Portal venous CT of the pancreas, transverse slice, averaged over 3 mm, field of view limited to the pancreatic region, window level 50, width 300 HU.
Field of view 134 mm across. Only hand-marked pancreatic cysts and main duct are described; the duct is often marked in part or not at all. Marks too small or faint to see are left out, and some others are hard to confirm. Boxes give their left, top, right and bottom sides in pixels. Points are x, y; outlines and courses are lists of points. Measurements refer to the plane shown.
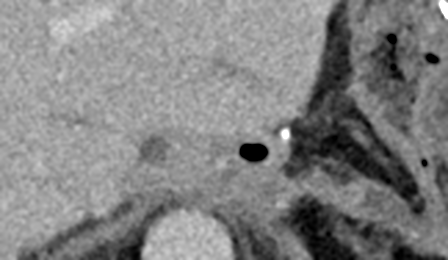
Pancreatic cyst, about 13 x 5 mm in this plane. Outline of the cyst: (373, 191) (387, 194) (395, 200) (402, 208) (404, 217) (401, 220) (395, 220) (387, 211) (372, 206) (368, 202) (367, 197) (368, 194).